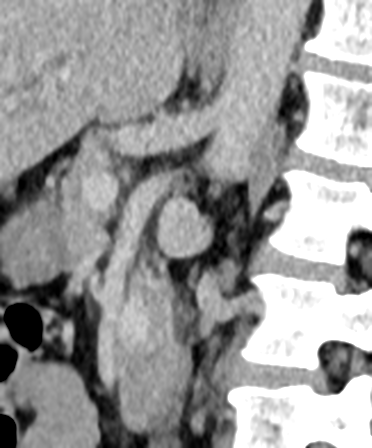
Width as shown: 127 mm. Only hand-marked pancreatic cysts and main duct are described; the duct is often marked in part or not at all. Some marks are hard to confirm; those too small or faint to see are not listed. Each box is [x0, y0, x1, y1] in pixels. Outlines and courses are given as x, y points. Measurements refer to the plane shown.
CT of the pancreas, sagittal reconstruction, averaged over 2 mm, soft-tissue window.
No pancreatic cyst is seen on this plane. The main pancreatic duct is cut across, about 3 mm wide. Main duct: (76, 195).